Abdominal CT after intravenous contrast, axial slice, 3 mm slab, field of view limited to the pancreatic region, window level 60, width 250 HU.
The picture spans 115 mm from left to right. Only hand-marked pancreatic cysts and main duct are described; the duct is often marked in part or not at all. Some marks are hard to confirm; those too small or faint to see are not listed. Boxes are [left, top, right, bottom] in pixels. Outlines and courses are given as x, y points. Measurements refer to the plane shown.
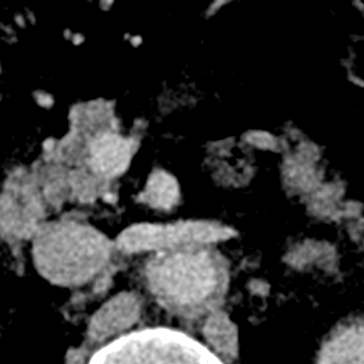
Description: There is a pancreatic cyst, measuring about 11 x 3 mm on this slice. Cyst: [163, 95, 195, 111].
Impression: Pancreatic cyst.